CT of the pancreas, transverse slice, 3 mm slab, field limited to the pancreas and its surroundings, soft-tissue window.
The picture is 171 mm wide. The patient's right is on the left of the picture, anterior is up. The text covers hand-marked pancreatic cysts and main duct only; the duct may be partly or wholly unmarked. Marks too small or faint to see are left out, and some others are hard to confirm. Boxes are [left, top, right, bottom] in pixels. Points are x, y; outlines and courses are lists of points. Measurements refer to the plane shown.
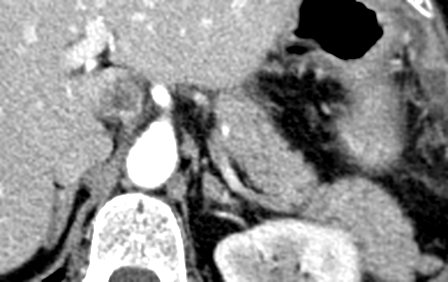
{"cysts": "No pancreatic cyst is seen on this slice.", "main duct": "The main duct is cut in two separate segments on this slice, about 2 mm in diameter.", "position": "First duct segment: (265, 156). Second duct segment at (376, 235).", "impression": "Main duct up to about 2 mm wide where seen."}